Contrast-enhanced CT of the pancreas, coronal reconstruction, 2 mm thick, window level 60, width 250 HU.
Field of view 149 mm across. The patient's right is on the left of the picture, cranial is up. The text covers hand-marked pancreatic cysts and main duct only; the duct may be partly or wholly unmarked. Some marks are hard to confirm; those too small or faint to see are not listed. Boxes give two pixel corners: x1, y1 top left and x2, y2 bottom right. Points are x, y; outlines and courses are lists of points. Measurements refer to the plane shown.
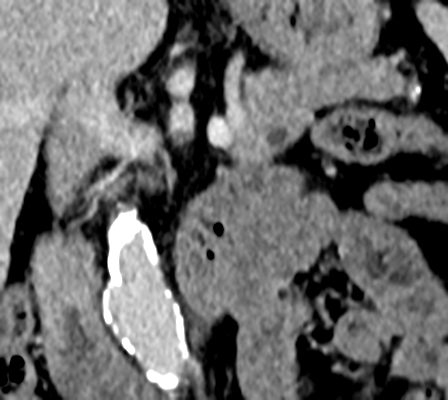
- Cysts: This plane shows a cystic lesion in the pancreas, about 7 by 6 mm.
- Position: Cyst at x1=267 y1=128 x2=287 y2=145.
- Impression: Cystic lesion in the pancreas.